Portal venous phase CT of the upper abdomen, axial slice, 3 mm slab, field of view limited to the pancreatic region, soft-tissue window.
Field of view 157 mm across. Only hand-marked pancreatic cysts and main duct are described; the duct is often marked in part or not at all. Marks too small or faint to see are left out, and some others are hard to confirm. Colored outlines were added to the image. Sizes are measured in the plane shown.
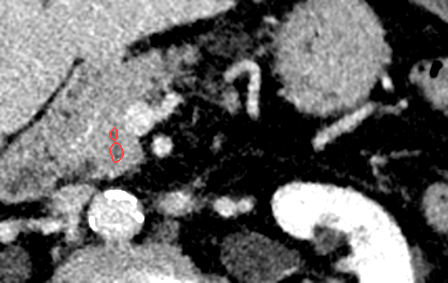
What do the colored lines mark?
The red outline marks the main pancreatic duct. No pancreatic cyst is seen on this slice. The main pancreatic duct meets this plane in two places, about 4 mm in diameter.